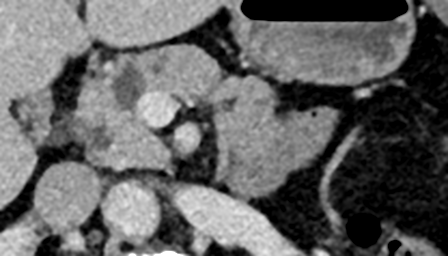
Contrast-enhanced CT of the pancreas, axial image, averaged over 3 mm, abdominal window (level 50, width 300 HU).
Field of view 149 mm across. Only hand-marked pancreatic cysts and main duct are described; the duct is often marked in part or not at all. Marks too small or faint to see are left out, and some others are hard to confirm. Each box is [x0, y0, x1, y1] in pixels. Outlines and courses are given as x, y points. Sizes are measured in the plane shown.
Findings: There is a pancreatic cystic lesion, measuring about 16 by 11 mm on this slice. It measures about 10 HU. The main pancreatic duct is cut across, about 3 mm wide. Outline of the cyst: 128,62 134,65 144,80 142,93 131,109 125,109 118,105 112,87 113,78 122,71 123,67. Main duct: (156, 68).
Impression: Cystic lesion in the pancreas. Main duct up to about 3 mm wide where seen.